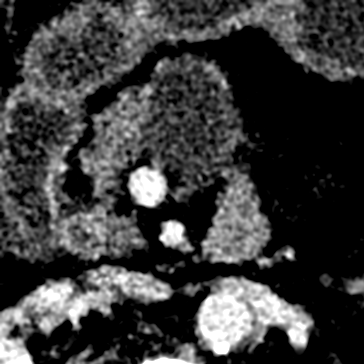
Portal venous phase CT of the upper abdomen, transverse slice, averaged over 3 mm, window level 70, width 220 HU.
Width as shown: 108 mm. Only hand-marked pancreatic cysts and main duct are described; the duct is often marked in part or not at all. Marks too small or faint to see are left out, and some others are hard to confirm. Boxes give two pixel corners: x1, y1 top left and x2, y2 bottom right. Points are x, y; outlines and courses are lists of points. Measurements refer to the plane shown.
On this image: This slice shows a cystic lesion in the pancreas, about 37 x 26 mm. Its attenuation is about 5 HU. Outline of the cyst: 179,60 197,62 211,73 221,91 230,122 230,139 216,157 212,169 197,182 184,179 175,167 167,163 160,154 148,146 142,135 147,121 154,112 151,104 151,95 164,74 167,65.
Summary: Cystic lesion in the pancreas.